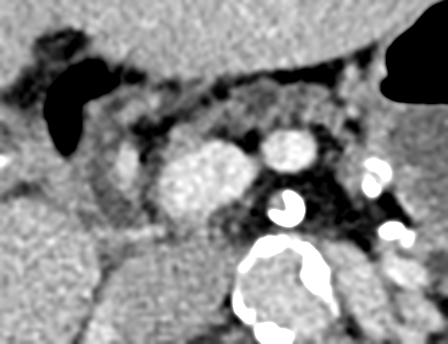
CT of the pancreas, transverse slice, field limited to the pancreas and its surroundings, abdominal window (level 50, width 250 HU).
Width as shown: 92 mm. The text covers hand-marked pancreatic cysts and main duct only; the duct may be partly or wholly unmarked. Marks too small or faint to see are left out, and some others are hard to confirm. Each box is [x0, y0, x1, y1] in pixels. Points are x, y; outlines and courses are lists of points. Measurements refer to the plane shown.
On this image: There is a pancreatic cystic lesion, measuring about 7 by 6 mm on this slice. Position of the cyst: [240, 85, 275, 112].
Summary: Pancreatic cystic lesion.